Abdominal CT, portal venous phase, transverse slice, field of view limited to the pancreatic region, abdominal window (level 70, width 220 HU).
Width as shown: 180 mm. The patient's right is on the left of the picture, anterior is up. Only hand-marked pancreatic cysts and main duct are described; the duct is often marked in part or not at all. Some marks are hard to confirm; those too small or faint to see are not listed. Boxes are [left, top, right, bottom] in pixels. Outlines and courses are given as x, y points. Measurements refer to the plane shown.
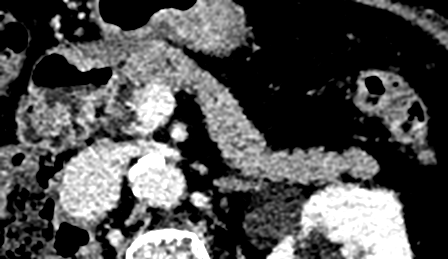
- Cysts: There is a pancreatic cystic lesion, measuring about 10 by 5 mm on this slice.
- Main duct: The main duct is cut in three separate segments on this slice, about 3 mm in diameter.
- Position: Cyst: [116, 79, 132, 102]. Position of the first duct segment: (142, 84). Second duct segment at (214, 97). Third duct segment at (242, 148).
- Impression: Cystic lesion in the pancreas. Main pancreatic duct up to about 3 mm in this view.